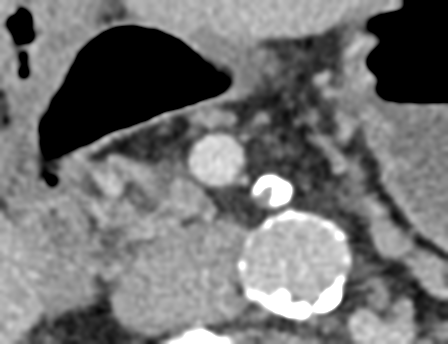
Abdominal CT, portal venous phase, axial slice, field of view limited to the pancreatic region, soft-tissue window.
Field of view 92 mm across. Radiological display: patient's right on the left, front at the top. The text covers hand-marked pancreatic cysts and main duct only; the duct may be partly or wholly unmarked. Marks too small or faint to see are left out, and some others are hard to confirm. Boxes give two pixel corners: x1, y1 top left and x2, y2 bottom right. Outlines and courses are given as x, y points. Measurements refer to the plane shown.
- Cysts: A cyst is seen in the pancreas; it measures about 6 x 5 mm here.
- Position: Position of the cyst: x1=325 y1=175 x2=352 y2=200.
- Impression: Cyst in the pancreas.